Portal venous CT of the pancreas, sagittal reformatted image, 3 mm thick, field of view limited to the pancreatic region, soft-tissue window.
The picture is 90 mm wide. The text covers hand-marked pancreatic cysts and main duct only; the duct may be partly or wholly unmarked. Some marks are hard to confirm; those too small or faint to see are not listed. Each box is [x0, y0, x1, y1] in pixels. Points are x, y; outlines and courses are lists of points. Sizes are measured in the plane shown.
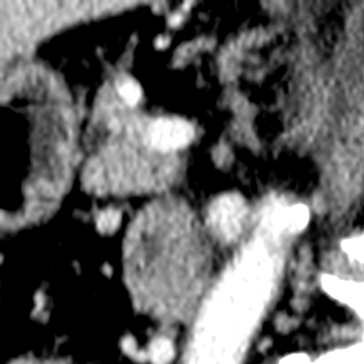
Findings: There is a pancreatic cystic lesion, measuring about 7 x 5 mm on this plane. Position of the cyst: [84, 122, 107, 149].
IMPRESSION: Pancreatic cystic lesion, up to 7 mm.